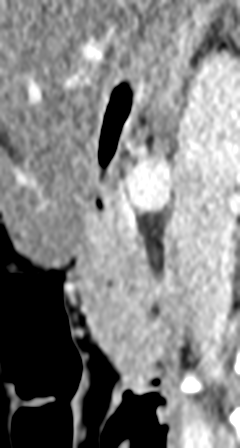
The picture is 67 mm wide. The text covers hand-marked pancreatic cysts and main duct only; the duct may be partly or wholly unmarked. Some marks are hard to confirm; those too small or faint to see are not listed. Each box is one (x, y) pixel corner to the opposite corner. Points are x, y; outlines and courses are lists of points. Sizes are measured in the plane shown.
Abdominal CT after intravenous contrast, sagittal reconstruction, 2 mm slab, soft-tissue window.
Findings: This plane does not pass through a cyst. The main pancreatic duct is cut across, about 2 mm wide. Position of the main duct: (154, 311).
Summary: Main duct up to about 2 mm wide where seen.